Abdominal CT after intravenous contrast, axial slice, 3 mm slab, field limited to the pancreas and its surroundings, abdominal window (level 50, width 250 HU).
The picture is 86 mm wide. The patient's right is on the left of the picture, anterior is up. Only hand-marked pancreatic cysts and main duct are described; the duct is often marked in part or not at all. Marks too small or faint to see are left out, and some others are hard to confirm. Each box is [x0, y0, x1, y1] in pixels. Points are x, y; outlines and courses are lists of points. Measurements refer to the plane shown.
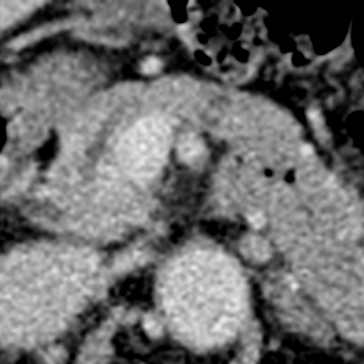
{"cysts": "There is a pancreatic cyst, measuring about 5 mm on this slice.", "main duct": "The main pancreatic duct runs in this plane for about 11 mm, about 3 mm wide.", "position": "Cyst at (221, 101). The main duct runs through 92,156 105,126.", "impression": "Cyst in the pancreas. Main pancreatic duct up to about 3 mm in this view."}